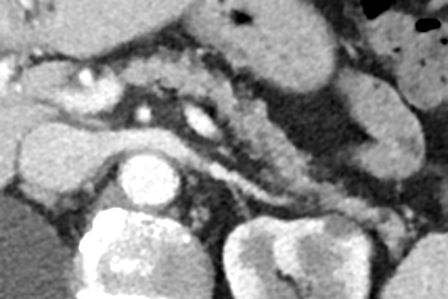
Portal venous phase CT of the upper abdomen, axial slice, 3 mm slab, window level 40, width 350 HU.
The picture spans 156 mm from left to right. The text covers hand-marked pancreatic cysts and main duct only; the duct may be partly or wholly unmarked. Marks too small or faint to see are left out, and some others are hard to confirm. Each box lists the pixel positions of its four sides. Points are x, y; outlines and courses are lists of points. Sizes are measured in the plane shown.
This slice shows two cysts in the pancreas. They are listed from left to right on the picture. The first measures about 4 mm. The second measures about 5 mm. First cyst at (216, 74). Position of the second cyst: left=379, top=209, right=389, bottom=223.